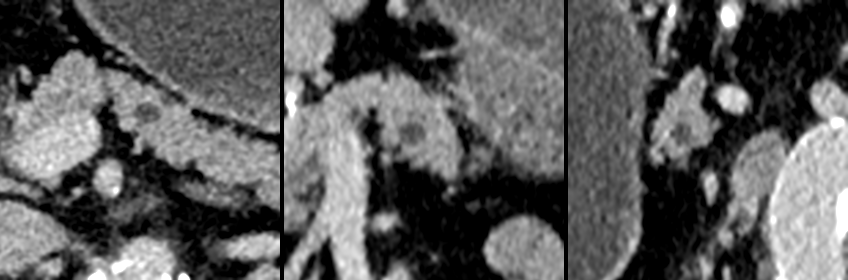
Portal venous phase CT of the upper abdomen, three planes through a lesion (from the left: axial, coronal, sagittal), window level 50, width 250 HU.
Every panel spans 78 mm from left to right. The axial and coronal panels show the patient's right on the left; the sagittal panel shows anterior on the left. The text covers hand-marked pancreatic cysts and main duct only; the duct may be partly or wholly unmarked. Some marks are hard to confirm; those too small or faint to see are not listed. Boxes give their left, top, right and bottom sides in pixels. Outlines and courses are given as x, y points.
The three planes cross in a pancreatic cyst. Dimensions on these planes: 7 (transverse) x 6 (AP) x 7 (craniocaudal) mm. Part of it lies outside these three planes; its longest dimension is about 11 mm. The main pancreatic duct is visible on the axial and coronal panels, about 3 mm in caliber. Cyst on the axial panel: left=134, top=102, right=159, bottom=122. Cyst on the coronal panel at left=398, top=121, right=424, bottom=144. Position of the cyst on the sagittal panel: left=670, top=122, right=691, bottom=144.